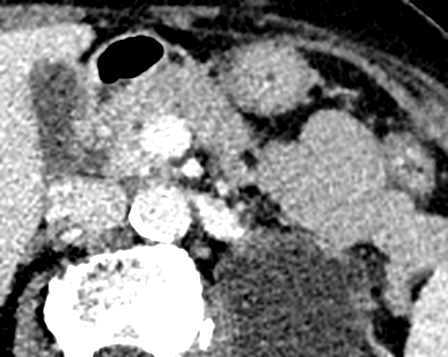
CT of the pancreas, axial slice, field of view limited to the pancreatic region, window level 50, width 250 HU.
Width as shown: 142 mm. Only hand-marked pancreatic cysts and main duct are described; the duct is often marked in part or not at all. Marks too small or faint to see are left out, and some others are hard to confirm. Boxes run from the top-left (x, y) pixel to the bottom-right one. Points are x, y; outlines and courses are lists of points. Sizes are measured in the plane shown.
On this image: No pancreatic cyst is seen on this slice. The main duct crosses this plane, about 3 mm wide. Position of the main duct: (138, 125).
Conclusion: Main duct up to about 3 mm wide where seen.